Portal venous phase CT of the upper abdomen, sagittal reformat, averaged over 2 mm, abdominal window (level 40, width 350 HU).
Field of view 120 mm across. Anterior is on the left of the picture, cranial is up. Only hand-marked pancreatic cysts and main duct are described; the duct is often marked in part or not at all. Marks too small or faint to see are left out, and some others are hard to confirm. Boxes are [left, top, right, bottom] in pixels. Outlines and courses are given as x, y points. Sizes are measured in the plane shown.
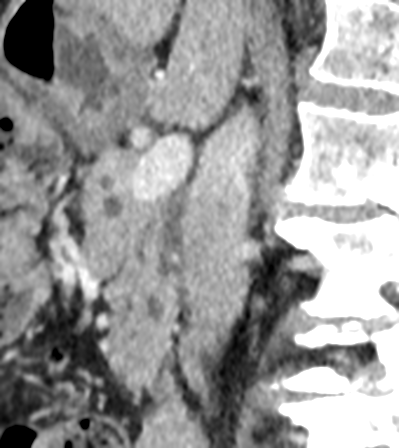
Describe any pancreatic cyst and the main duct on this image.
Pancreatic cyst, about 7 x 6 mm in this plane. The main duct is cut in two separate segments on this plane, about 3 mm in diameter. Position of the cyst: [103, 196, 120, 218]. First duct segment: (105, 182). Position of the second duct segment: (139, 250).